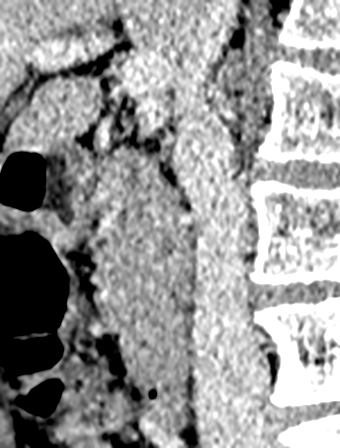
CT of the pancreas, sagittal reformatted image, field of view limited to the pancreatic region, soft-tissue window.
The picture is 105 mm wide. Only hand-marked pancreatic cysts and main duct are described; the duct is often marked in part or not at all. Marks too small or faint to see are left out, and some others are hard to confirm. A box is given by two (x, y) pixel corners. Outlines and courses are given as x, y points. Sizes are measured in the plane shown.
{"cysts": "There is a pancreatic cystic lesion, measuring about 4 mm on this plane.", "position": "Cyst: (123, 215).", "impression": "4 mm cystic lesion in the pancreas."}